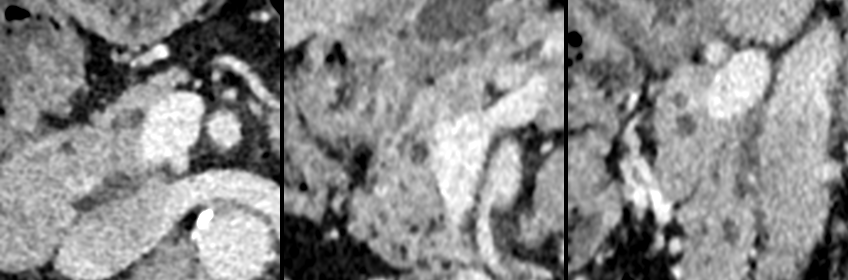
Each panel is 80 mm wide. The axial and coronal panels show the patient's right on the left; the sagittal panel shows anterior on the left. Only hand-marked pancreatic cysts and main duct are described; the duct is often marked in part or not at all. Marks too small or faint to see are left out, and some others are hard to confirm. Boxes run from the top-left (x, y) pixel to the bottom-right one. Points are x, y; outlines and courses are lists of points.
Portal venous phase CT of the upper abdomen, three planes through a lesion (from the left: axial, coronal, sagittal), soft-tissue window.
Pancreatic cyst, seen in three planes. Here it spans about 5 mm from side to side, 5 mm from front to back and 7 mm from top to bottom. The main pancreatic duct is visible on the axial, coronal and sagittal panels, about 3 mm in caliber. Position of the cyst on the axial panel: (127, 108) to (143, 126). Cyst on the coronal panel at (410, 141) to (427, 165). Cyst on the sagittal panel: (676, 114) to (694, 138).